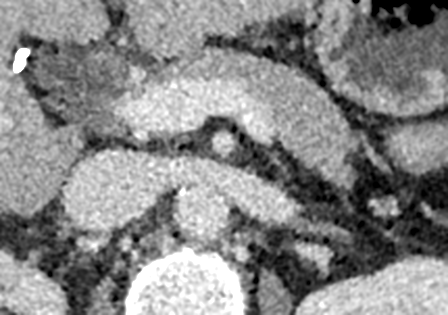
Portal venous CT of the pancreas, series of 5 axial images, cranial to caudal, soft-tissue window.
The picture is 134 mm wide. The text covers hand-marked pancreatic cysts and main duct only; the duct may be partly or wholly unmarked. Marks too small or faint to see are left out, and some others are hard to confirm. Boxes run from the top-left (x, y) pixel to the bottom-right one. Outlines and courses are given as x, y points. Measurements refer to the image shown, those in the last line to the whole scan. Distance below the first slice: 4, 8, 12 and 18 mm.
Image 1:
No pancreatic cyst is seen on this slice. The main duct crosses this plane, about 2 mm in diameter. Main duct: (241, 73).
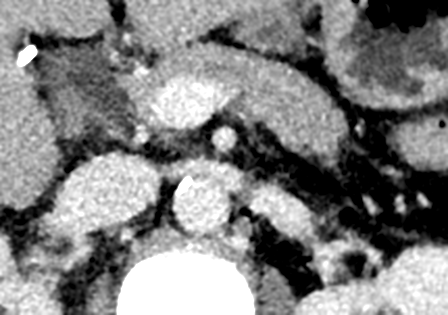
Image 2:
The main duct crosses this plane, about 2 mm wide. Main duct: (219, 67).
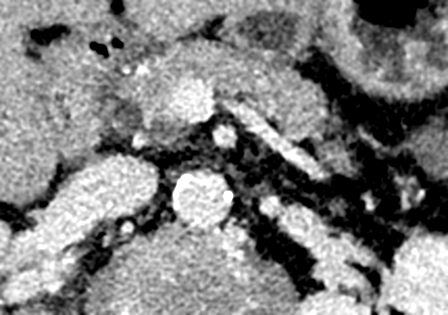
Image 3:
Pancreatic cyst, about 6 x 4 mm in this plane. The main duct crosses this plane, about 2 mm in caliber. Cyst at (151, 120) to (171, 135). Position of the main duct: (194, 66).
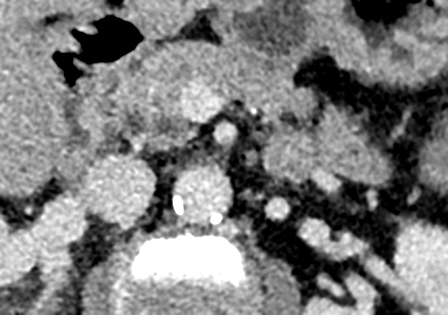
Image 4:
A cyst is seen in the pancreas; it measures about 8 x 6 mm here. The main pancreatic duct is cut across, about 2 mm wide. Position of the cyst: (153, 116) to (177, 137). Position of the main duct: (185, 67).
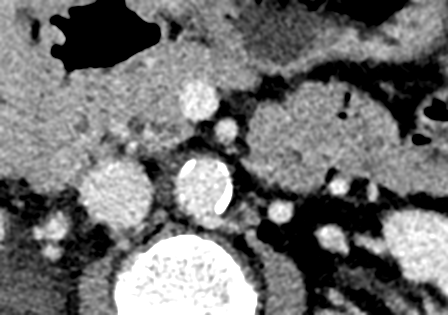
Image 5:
This slice shows a cyst in the pancreas, about 4 mm. The main pancreatic duct is cut across, about 2 mm wide. Cyst at (154, 126). Main duct: (159, 96).
Summary: Pancreatic cyst, up to 13 mm.